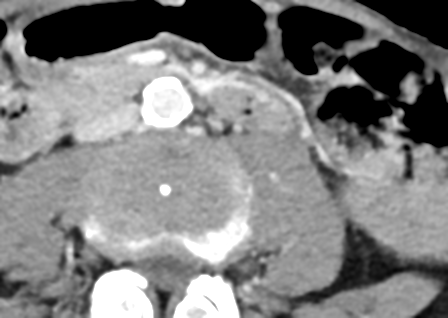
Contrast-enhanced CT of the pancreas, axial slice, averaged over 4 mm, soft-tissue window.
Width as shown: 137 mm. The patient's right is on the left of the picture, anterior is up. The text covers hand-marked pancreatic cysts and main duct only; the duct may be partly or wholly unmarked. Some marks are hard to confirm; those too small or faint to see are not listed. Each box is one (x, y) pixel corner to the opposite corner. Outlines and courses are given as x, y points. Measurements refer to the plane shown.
No pancreatic cyst is seen on this slice. The main duct crosses this plane, about 3 mm in diameter. Main duct: (64, 124).